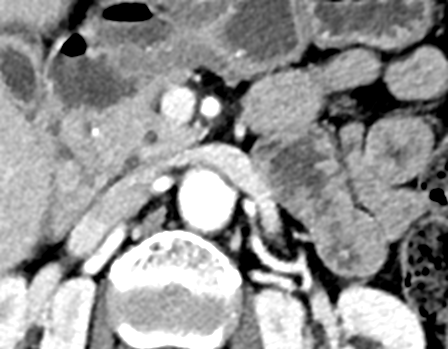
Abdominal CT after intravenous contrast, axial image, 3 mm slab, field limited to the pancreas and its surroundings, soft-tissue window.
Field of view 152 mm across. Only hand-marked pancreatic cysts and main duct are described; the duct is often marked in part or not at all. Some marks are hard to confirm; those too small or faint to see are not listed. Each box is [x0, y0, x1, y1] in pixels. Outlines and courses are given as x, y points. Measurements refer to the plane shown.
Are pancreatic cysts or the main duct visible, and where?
This slice does not pass through a cyst. The main pancreatic duct is cut across, about 4 mm in diameter. Main duct: (150, 136).